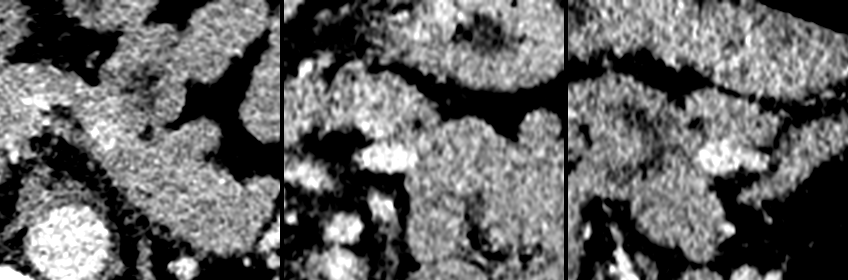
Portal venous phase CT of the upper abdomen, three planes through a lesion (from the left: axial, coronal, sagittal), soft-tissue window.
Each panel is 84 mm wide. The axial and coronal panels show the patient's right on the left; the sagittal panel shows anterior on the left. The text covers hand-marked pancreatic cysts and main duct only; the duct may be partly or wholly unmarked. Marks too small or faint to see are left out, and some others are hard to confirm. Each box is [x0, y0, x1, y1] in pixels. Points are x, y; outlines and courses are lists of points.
The three planes cross in a pancreatic cystic lesion. Here it spans about 4 mm from side to side, 5 mm from front to back and 4 mm from top to bottom. Position of the cyst on the axial panel: [139, 126, 152, 140]. Cyst on the coronal panel at (417, 126). Position of the cyst on the sagittal panel: [688, 120, 703, 132].